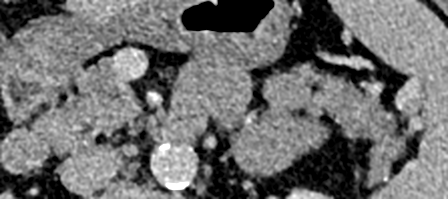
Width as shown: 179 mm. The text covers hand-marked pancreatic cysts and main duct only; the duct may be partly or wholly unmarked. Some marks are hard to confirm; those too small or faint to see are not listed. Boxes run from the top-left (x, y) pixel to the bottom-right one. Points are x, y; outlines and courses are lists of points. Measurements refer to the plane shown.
Portal venous phase CT of the upper abdomen, transverse slice, field limited to the pancreas and its surroundings, soft-tissue window.
There is a pancreatic cyst, measuring about 6 x 4 mm on this slice. Position of the cyst: (310, 82) to (321, 94).